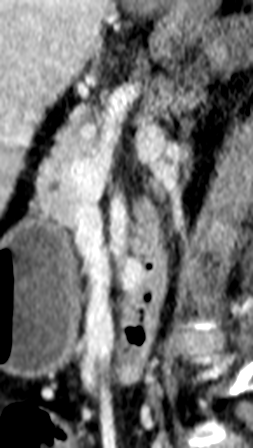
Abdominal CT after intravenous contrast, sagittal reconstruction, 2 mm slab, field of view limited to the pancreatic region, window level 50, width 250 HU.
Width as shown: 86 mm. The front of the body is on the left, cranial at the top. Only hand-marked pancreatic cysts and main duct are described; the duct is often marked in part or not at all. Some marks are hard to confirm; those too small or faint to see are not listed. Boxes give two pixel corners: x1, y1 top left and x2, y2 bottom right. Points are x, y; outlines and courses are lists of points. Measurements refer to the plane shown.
This plane does not pass through a cyst. The main pancreatic duct is cut across, about 3 mm in caliber. Main duct at (54, 186).